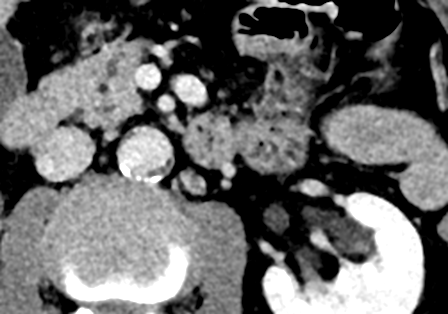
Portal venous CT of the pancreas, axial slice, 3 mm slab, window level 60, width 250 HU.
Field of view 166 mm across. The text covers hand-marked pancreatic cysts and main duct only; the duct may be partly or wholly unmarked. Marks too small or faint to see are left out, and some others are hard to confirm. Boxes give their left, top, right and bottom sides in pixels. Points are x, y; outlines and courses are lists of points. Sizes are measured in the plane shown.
There is a pancreatic cyst, measuring about 6 by 2 mm on this slice. The main pancreatic duct is cut across, about 2 mm wide. Cyst at left=96, top=106, right=111, bottom=112. Position of the main duct: (110, 70).